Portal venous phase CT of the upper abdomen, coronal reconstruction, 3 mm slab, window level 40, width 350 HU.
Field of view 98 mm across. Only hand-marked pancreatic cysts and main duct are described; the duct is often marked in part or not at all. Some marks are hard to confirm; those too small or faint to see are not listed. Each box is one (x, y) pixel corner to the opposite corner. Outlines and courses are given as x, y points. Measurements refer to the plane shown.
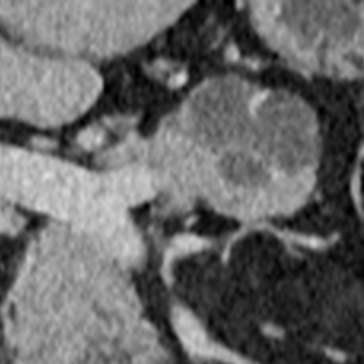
Findings: There is a pancreatic cyst, measuring about 3.8 x 2.8 cm on this plane. Its attenuation is about 10 HU. Outline of the cyst: 225,78 251,89 247,106 253,114 266,98 282,91 299,98 308,106 313,116 310,131 318,150 307,165 287,172 280,163 271,161 268,164 268,180 253,188 235,185 222,176 217,155 194,143 189,135 189,99 193,90 213,79.
Impression: Pancreatic cyst.